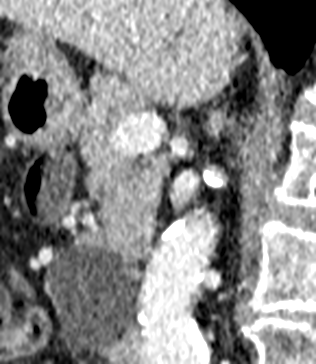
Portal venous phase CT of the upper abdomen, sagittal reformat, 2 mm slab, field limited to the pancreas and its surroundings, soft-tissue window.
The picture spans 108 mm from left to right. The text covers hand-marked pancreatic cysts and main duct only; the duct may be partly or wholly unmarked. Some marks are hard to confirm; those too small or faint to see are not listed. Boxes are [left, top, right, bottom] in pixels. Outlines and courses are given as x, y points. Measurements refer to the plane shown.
Findings: This plane shows a cystic lesion in the pancreas, about 39 x 34 mm. It measures about 5 HU. Cyst: [46, 245, 139, 352].
IMPRESSION: Pancreatic cystic lesion.